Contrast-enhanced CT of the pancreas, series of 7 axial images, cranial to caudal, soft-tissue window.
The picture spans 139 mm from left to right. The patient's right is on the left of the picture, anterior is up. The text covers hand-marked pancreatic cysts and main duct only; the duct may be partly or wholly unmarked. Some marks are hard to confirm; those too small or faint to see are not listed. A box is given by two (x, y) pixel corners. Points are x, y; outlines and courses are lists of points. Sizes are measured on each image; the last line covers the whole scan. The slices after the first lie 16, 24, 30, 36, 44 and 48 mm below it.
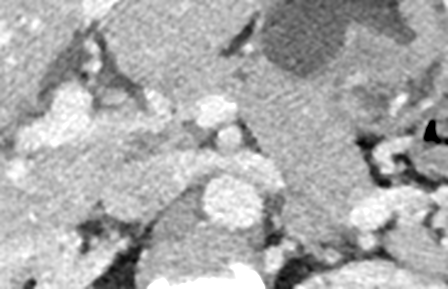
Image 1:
This slice does not pass through a cyst. The main pancreatic duct is cut across, about 3 mm in caliber. Main duct: (239, 74).
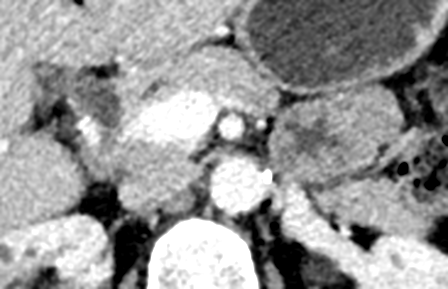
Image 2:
No pancreatic cyst is seen on this slice. The main duct can be followed for about 10 mm on this slice, about 3 mm in diameter. Course of the main duct: (144, 96) (159, 83).
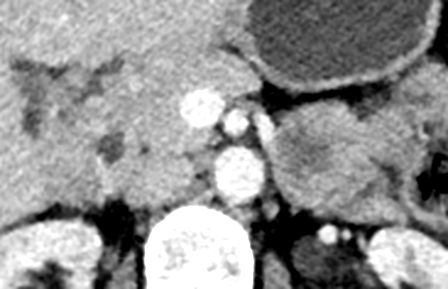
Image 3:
No pancreatic cyst is seen on this slice. The main duct crosses this plane, about 3 mm wide. Main duct at (144, 149).
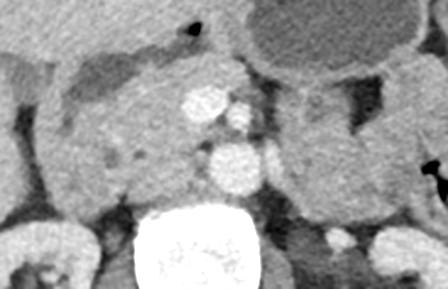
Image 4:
This slice does not pass through a cyst. The main pancreatic duct is cut across, about 3 mm in caliber. Main duct: (137, 155).
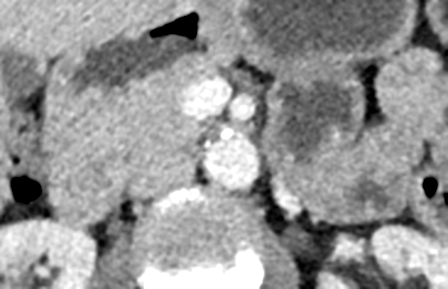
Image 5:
No pancreatic cyst is seen on this slice. The main duct crosses this plane, about 2 mm in caliber. Main duct: (128, 156).
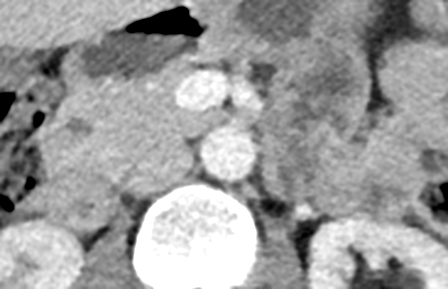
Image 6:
There is a pancreatic cyst, measuring about 7 x 5 mm on this slice. Cyst: (68, 118)-(89, 131).
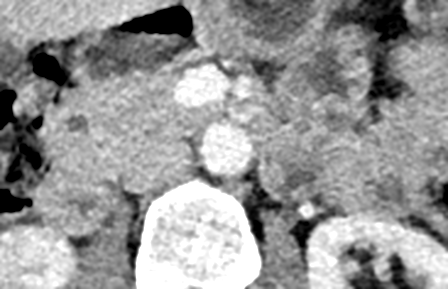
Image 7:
There is a pancreatic cyst, measuring about 8 x 6 mm on this slice. Position of the cyst: (65, 115)-(87, 132).
IMPRESSION: Pancreatic cyst, up to 12 mm. Main pancreatic duct up to about 3 mm.